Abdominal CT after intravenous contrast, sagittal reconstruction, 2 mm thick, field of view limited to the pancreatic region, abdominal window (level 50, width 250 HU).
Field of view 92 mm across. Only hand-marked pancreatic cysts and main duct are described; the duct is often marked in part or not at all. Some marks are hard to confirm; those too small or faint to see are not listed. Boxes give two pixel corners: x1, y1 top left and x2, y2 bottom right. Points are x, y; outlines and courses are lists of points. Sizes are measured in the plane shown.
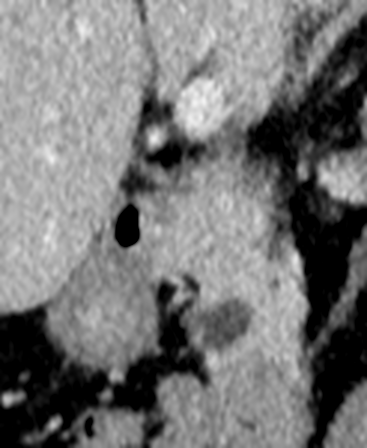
FINDINGS: This plane shows a cyst in the pancreas, about 1.6 x 1.1 cm. Its attenuation is about 10 HU. Outline of the cyst: 229,301 236,301 252,309 253,314 250,322 243,335 231,346 222,350 207,347 192,321 192,313 198,310 215,308.
IMPRESSION: Cyst in the pancreas.